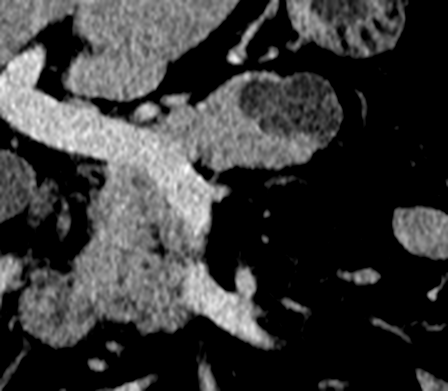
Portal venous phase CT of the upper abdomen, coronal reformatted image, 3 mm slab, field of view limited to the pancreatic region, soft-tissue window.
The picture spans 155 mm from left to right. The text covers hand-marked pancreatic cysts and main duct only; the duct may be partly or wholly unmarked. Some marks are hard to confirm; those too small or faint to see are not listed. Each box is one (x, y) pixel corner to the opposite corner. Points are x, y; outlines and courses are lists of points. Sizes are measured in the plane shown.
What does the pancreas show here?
There is a pancreatic cyst, measuring about 36 by 23 mm on this plane. It measures about 10 HU. Outline of the cyst: 300,72 313,73 327,81 330,85 328,97 340,111 340,118 334,128 320,141 302,132 292,132 286,135 264,131 259,126 259,120 256,117 245,115 237,103 240,90 254,78 285,86 291,82 293,75.